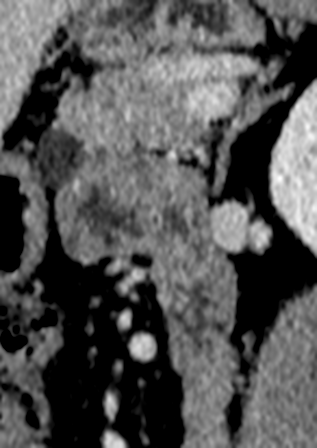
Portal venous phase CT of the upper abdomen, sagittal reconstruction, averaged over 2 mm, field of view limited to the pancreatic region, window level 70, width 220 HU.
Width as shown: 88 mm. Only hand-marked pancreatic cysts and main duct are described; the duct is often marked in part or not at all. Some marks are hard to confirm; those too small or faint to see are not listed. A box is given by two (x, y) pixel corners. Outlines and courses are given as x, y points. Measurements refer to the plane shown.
- Cysts: Pancreatic cystic lesion, about 17 by 14 mm in this plane.
- Measurements: Its attenuation is about 5 HU.
- Position: Outline of the cyst: (55, 130) (62, 130) (81, 143) (81, 159) (68, 180) (55, 187) (49, 187) (44, 184) (44, 173) (41, 169) (34, 166) (33, 159) (39, 137) (46, 132).
- Impression: 17 mm cystic lesion in the pancreas.